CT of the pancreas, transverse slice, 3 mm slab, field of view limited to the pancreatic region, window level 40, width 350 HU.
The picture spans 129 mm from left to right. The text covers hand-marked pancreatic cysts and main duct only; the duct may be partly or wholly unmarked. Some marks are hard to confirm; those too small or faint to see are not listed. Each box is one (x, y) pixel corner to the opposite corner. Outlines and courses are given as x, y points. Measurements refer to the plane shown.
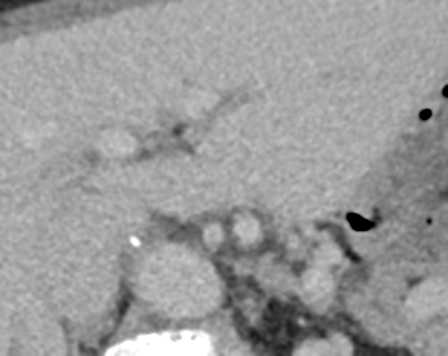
Pancreatic cyst, about 10 by 6 mm in this plane. The edge of the cyst runs through 356,265 362,265 366,268 366,279 363,283 344,293 342,291 342,279 344,275.